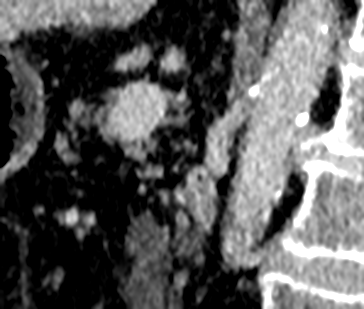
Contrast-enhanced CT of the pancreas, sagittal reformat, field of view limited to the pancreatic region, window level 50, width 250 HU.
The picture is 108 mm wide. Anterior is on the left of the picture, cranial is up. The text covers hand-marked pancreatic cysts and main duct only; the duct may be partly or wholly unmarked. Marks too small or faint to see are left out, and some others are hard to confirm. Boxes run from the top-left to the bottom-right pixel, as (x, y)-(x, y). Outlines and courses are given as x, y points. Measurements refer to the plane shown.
Pancreatic cyst, about 2.9 x 2.0 cm in this plane. It is cut off by the edge of the picture. Its attenuation is about 5 HU. The edge of the cyst runs through (143, 213) (148, 215) (151, 224) (155, 228) (162, 229) (167, 233) (167, 237) (170, 241) (194, 242) (197, 245) (195, 251) (177, 251) (169, 256) (166, 272) (167, 288) (154, 308) (132, 308) (134, 297) (131, 288) (131, 279) (135, 268) (135, 261) (130, 249) (130, 232) (132, 221).